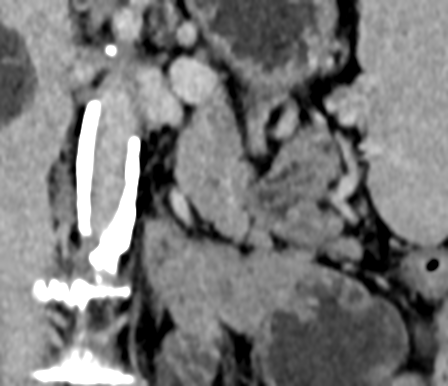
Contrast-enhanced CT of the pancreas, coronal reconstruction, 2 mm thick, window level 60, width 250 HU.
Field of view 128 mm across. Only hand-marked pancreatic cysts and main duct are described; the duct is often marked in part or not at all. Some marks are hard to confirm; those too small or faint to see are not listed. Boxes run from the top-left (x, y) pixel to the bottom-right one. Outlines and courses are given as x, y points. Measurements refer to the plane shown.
- Cysts: No pancreatic cyst is seen on this plane.
- Main duct: The main pancreatic duct is cut across, about 2 mm wide.
- Position: Main duct at (214, 182).
- Impression: Main duct up to about 2 mm wide where seen.